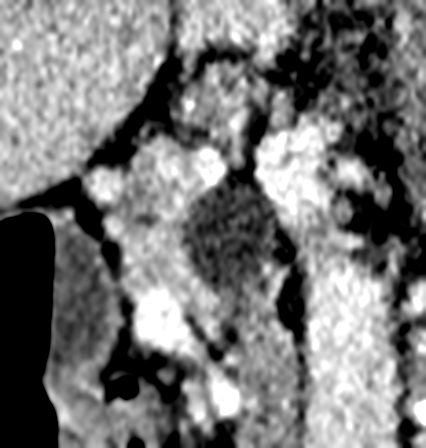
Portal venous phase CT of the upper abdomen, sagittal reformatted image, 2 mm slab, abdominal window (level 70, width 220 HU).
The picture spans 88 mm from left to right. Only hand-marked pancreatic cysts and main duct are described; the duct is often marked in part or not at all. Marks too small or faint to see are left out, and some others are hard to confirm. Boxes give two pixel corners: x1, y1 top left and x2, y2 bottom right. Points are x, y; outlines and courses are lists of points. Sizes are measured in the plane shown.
FINDINGS: A cystic lesion is seen in the pancreas; it measures about 2.3 x 2.0 cm here. Its attenuation is about 5 HU. The distance from it to the main pancreatic duct is about 6 mm. The main pancreatic duct is cut across, about 3 mm wide. Cyst: x1=180 y1=182 x2=276 y2=294. Position of the main duct: (147, 221).
Summary: Cystic lesion in the pancreas. Main duct up to about 3 mm wide where seen.